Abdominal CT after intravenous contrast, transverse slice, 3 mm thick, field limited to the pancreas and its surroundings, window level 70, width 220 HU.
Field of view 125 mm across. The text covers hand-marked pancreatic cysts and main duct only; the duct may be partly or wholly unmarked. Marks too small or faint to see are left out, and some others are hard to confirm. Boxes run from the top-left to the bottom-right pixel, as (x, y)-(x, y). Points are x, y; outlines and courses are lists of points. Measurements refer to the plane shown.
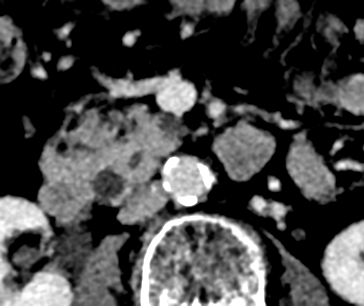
FINDINGS: A cystic lesion is seen in the pancreas; it measures about 9 x 7 mm here. It measures about 20 HU. It lies about 10 mm from the main duct. The main pancreatic duct is cut across, about 4 mm wide. The edge of the cyst runs through (160, 114) (178, 120) (180, 123) (180, 129) (176, 134) (166, 136) (163, 133) (157, 124) (157, 118). Main duct: (136, 158).
Conclusion: Pancreatic cystic lesion. Main pancreatic duct up to about 4 mm in this view.